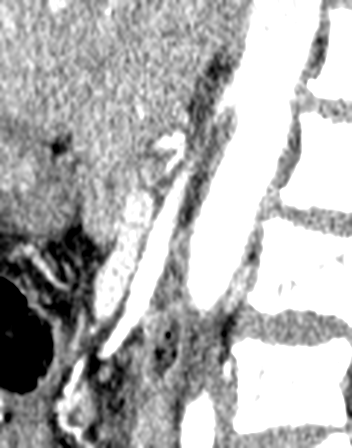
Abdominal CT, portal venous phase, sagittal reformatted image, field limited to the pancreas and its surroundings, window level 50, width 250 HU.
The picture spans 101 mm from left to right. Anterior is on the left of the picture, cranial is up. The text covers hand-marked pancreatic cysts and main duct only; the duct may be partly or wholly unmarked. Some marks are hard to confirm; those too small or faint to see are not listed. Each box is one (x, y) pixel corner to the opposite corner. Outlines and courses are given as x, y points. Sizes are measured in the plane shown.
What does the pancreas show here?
No pancreatic cyst is seen on this plane. The main duct crosses this plane, about 3 mm wide. Main duct at (110, 185).